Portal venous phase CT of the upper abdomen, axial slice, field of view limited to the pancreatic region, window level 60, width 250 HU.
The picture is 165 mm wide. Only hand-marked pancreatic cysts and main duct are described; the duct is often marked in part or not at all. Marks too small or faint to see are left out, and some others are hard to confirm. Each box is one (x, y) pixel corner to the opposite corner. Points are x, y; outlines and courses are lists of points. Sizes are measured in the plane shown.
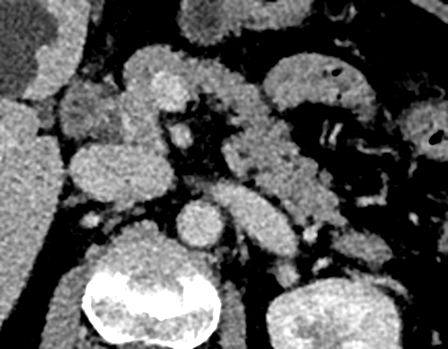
On this image: The main duct crosses this plane, about 3 mm wide. Main duct: (146, 72).
IMPRESSION: Main pancreatic duct up to about 3 mm in this view.